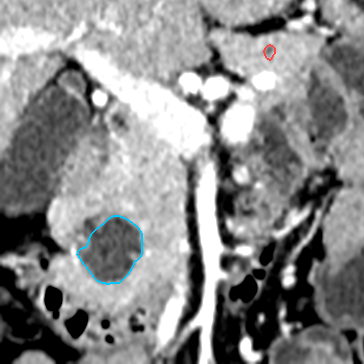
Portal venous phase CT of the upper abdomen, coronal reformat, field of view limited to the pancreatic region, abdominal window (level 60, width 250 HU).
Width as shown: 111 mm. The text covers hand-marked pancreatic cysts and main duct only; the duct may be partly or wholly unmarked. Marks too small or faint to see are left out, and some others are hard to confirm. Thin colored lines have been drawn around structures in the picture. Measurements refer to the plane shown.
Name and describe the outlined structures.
The blue outline marks a pancreatic cyst. The structure outlined in red is the main pancreatic duct. Pancreatic cystic lesion, about 21 by 17 mm in this plane. It measures about 20 HU. The main pancreatic duct is cut across, about 2 mm wide.